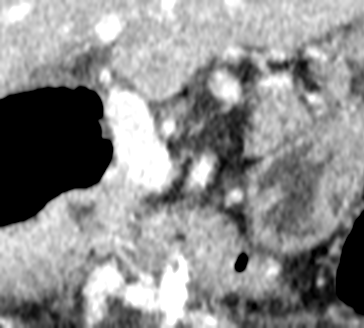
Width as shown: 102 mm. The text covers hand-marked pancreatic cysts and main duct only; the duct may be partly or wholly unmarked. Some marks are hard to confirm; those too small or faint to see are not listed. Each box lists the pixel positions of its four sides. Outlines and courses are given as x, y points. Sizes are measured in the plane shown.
Portal venous CT of the pancreas, coronal reformatted image, 2 mm slab, field of view limited to the pancreatic region, soft-tissue window.
Findings: A cystic lesion is seen in the pancreas; it measures about 8 by 7 mm here. Cyst: left=69, top=205, right=94, bottom=230.
Impression: Pancreatic cystic lesion.